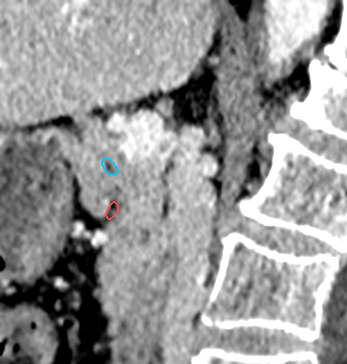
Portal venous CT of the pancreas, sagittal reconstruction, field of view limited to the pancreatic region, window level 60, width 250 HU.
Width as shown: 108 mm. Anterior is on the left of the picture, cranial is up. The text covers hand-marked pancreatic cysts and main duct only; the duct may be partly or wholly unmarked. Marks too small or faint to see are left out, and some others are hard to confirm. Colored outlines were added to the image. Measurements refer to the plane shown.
Description: The structure outlined in red is a cystic lesion of the pancreas. The structure outlined in blue is the main pancreatic duct. This plane shows a cystic lesion in the pancreas, about 5 mm. The main pancreatic duct is cut across, about 3 mm in caliber.
Summary: Pancreatic cystic lesion. Main duct up to about 3 mm wide where seen.